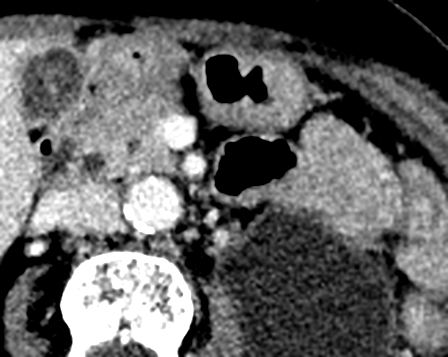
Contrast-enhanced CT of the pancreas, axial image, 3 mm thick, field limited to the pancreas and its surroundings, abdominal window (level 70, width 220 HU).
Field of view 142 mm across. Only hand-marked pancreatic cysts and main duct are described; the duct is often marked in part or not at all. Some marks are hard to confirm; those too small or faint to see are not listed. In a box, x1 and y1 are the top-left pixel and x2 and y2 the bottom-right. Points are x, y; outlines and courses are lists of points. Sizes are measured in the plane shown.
On this image: No pancreatic cyst is seen on this slice. The main duct crosses this plane, about 3 mm in caliber. Main duct at (133, 144).
Conclusion: Main duct up to about 3 mm wide where seen.